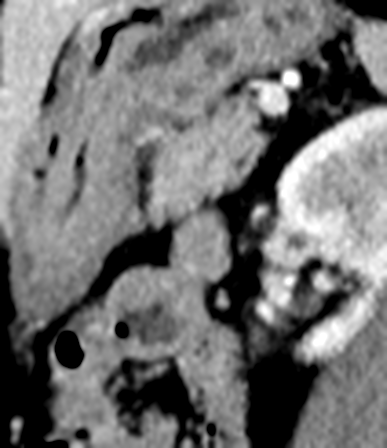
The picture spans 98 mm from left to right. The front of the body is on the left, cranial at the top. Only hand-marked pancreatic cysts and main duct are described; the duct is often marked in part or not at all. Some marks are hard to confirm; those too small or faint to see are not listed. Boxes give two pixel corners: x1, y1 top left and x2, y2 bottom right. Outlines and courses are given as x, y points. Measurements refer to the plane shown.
Abdominal CT after intravenous contrast, sagittal reformat, averaged over 3 mm, field limited to the pancreas and its surroundings, window level 60, width 250 HU.
Description: No pancreatic cyst is seen on this plane. The main pancreatic duct is cut across, about 2 mm in caliber. Position of the main duct: (212, 154).
Conclusion: Main duct up to about 2 mm wide where seen.